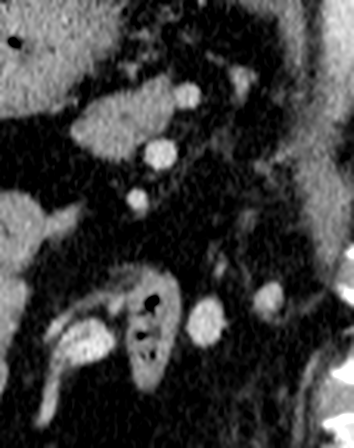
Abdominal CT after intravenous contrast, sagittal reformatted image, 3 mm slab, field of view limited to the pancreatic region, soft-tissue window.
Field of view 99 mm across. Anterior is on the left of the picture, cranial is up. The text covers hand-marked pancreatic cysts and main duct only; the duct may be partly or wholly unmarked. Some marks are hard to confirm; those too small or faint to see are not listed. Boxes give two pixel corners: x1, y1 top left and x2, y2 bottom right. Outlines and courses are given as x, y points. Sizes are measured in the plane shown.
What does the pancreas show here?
No pancreatic cyst is seen on this plane. The main duct crosses this plane, about 2 mm in caliber. Position of the main duct: (125, 115).